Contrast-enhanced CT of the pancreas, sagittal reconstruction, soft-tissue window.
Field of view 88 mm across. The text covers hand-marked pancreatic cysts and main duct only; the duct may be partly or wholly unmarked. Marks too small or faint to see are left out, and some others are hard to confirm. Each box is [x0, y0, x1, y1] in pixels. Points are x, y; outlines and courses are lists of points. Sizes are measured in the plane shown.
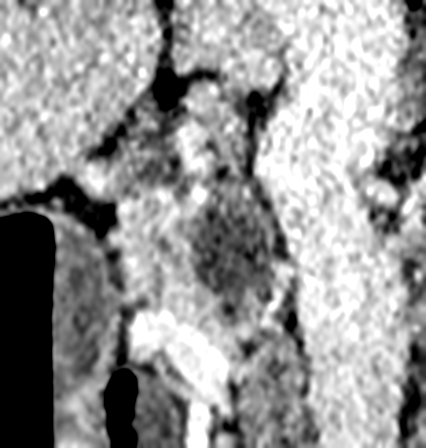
FINDINGS: Two pancreatic cystic lesions are seen on this plane. They are listed from left to right on the picture. The first measures about 5 mm. The second is about 25 x 17 mm. The second measures about 10 HU, against about 95 HU in the tissue around it. Position of the first cyst: (157, 238). Second cyst: [192, 194, 274, 316].
IMPRESSION: Two cystic lesions of the pancreas on this image.